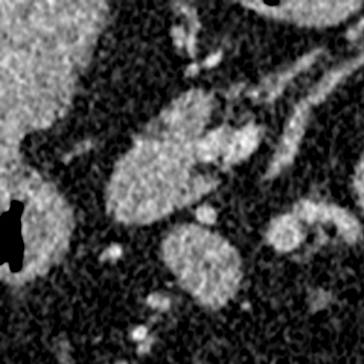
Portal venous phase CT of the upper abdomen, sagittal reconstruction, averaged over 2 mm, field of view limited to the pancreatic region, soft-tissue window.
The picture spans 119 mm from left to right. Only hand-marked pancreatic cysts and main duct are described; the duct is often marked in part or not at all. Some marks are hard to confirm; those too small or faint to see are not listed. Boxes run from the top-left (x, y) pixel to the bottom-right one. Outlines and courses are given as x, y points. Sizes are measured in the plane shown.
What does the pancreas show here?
This plane shows a cystic lesion in the pancreas, about 7 by 4 mm. Position of the cyst: (140, 126) to (160, 139).